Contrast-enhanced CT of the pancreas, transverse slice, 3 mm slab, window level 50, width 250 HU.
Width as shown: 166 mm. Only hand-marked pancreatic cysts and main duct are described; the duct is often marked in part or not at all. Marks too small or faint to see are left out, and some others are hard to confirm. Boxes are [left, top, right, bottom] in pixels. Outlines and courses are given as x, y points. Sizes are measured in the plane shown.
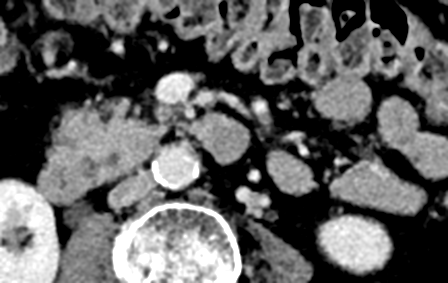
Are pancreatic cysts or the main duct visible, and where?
The main duct crosses this plane, about 4 mm in caliber. Position of the main duct: (113, 158).